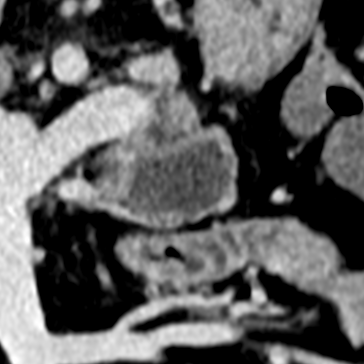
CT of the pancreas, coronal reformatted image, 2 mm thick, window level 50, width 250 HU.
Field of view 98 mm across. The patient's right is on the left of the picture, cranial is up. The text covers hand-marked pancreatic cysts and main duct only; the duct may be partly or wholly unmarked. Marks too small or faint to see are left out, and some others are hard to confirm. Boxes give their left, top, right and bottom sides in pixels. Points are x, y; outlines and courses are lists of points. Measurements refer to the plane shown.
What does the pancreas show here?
This plane shows two cystic lesions in the pancreas. They are listed from left to right on the picture. The first is about 6 x 4 mm. The second is about 30 mm. The attenuation of the second is about 5 HU. First cyst at left=100, top=160, right=119, bottom=175. The edge of the second cyst runs through (160, 108) (168, 116) (166, 127) (170, 132) (179, 133) (193, 142) (216, 142) (230, 162) (230, 181) (220, 199) (211, 207) (194, 214) (183, 214) (156, 212) (126, 203) (133, 164) (138, 158) (155, 151) (147, 132) (150, 125) (161, 120) (158, 110).